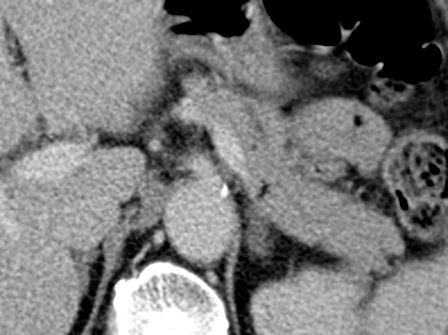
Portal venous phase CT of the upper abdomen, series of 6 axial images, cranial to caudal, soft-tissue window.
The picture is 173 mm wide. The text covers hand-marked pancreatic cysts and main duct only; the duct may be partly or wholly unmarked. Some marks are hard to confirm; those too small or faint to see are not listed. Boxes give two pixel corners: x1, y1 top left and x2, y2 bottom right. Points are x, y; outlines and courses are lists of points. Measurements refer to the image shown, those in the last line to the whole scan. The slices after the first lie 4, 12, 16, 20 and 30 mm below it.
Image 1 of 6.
No pancreatic cyst is seen on this slice. The main pancreatic duct meets this plane in two places, about 3 mm in diameter. First duct segment: (249, 110). Second duct segment: (258, 126).
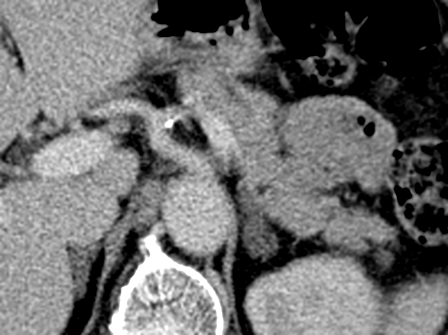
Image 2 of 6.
This slice does not pass through a cyst. The main duct crosses this plane, about 3 mm wide. Main duct: (229, 89).
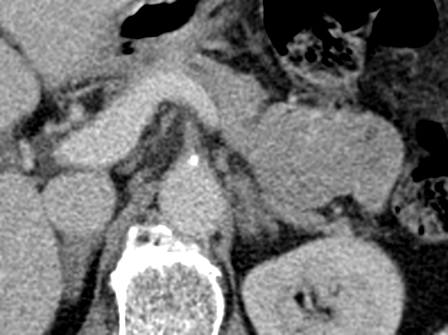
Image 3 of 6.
This slice does not pass through a cyst. The main pancreatic duct is cut across, about 3 mm in diameter. Position of the main duct: (194, 66).
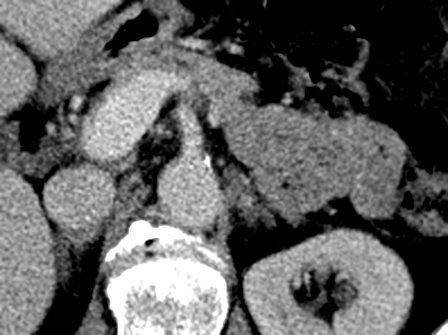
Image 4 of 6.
This slice does not pass through a cyst. The main pancreatic duct is cut across, about 3 mm in diameter. Main duct: (180, 63).
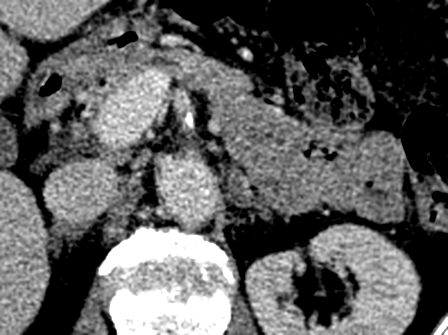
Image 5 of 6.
No pancreatic cyst is seen on this slice. The main duct crosses this plane, about 3 mm in caliber. Main duct: (156, 60).
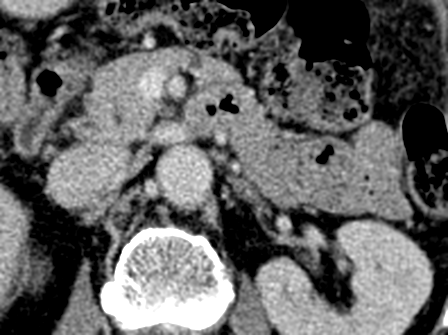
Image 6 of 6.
A cystic lesion is seen in the pancreas; it measures about 7 x 6 mm here. The main pancreatic duct is cut across, about 3 mm in caliber. Position of the cyst: x1=188 y1=52 x2=201 y2=68. Main duct at (117, 117).
IMPRESSION: One cystic lesion in the pancreas, 9 mm. The main duct measures up to about 3 mm.